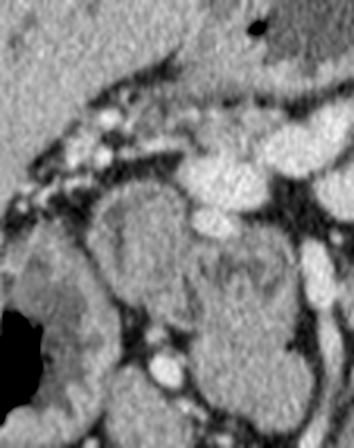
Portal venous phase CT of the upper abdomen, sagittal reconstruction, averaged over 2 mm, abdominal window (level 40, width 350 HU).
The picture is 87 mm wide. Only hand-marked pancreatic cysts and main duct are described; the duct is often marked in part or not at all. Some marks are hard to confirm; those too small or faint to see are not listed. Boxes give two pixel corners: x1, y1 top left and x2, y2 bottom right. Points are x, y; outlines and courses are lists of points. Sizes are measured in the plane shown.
Findings: This plane does not pass through a cyst. The main duct crosses this plane, about 3 mm wide. Position of the main duct: (236, 124).
Conclusion: Main duct up to about 3 mm wide where seen.